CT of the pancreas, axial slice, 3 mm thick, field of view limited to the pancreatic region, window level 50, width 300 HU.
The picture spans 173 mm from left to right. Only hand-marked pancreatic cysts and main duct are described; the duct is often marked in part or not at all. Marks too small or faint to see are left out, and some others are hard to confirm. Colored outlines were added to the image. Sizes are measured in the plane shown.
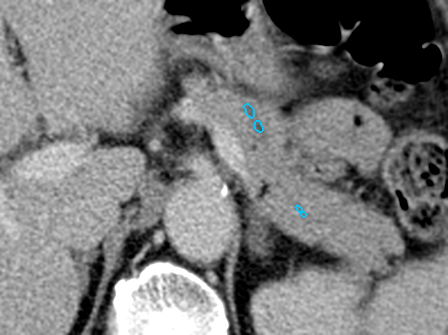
The blue outline marks the main pancreatic duct. No pancreatic cyst is seen on this slice. The main pancreatic duct meets this plane in two places, about 3 mm wide.